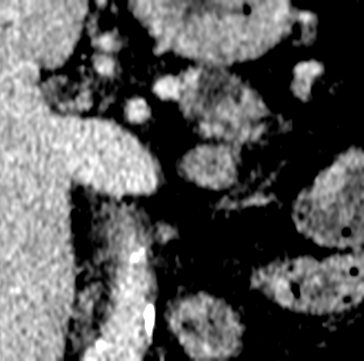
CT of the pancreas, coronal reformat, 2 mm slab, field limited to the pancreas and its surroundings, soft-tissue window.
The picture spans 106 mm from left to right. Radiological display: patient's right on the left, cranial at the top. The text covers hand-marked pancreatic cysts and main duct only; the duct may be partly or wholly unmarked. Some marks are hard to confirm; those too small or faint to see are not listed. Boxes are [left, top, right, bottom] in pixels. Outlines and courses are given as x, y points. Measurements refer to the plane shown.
Description: A cyst is seen in the pancreas; it measures about 13 by 12 mm here. Its attenuation is about -5 HU; the surrounding tissue measures about 55 HU. Cyst: [196, 69, 240, 109].
Summary: Cyst in the pancreas.